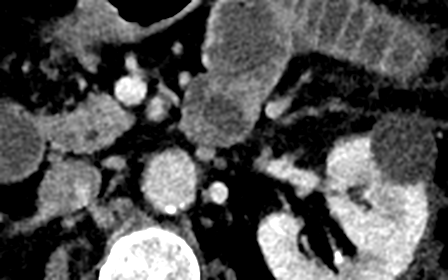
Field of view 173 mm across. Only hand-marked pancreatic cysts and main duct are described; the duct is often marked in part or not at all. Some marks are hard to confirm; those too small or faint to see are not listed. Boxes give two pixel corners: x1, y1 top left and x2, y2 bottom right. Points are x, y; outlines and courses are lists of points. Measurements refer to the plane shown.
Abdominal CT, portal venous phase, transverse slice, 3 mm thick, abdominal window (level 60, width 250 HU).
- Cysts: This slice does not pass through a cyst.
- Main duct: The main duct crosses this plane, about 4 mm in diameter.
- Position: Main duct at (91, 135).
- Impression: Main duct up to about 4 mm wide where seen.